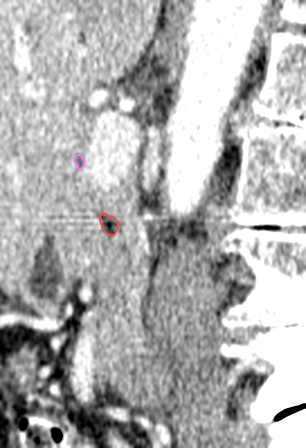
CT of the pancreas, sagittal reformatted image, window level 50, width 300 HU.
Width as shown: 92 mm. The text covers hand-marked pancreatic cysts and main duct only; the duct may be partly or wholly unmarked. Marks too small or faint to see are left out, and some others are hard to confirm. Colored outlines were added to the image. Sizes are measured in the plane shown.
- Outlines: The structure outlined in red is a cystic lesion of the pancreas. The structure outlined in pink is the main pancreatic duct.
- Cysts: There is a pancreatic cyst, measuring about 7 by 4 mm on this plane.
- Main duct: The main duct crosses this plane, about 3 mm in diameter.
- Impression: 7 mm cyst in the pancreas. Main duct up to about 3 mm wide where seen.